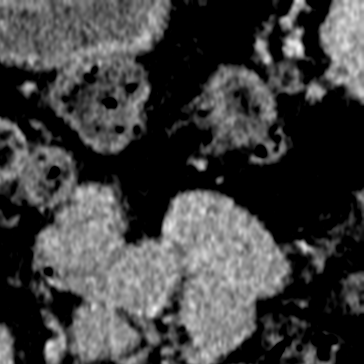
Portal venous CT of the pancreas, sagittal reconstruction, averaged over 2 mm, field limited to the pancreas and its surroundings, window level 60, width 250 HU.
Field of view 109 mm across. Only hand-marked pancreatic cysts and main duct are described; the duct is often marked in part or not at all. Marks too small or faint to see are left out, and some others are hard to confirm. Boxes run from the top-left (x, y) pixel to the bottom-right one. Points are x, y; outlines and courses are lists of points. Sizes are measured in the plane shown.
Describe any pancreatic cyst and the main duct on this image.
This plane shows a cystic lesion in the pancreas, about 10 by 6 mm. Outline of the cyst: 287,69 297,71 298,78 295,82 287,86 271,86 268,83 266,77 267,71.